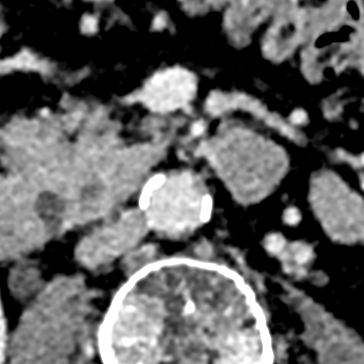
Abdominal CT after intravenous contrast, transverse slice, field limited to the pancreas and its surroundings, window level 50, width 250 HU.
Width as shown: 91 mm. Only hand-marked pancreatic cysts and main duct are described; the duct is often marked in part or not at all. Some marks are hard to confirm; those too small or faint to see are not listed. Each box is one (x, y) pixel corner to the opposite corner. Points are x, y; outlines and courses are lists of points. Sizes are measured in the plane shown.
Pancreatic cystic lesion, about 3 mm in this plane. The main pancreatic duct is cut across, about 4 mm in diameter. Cyst at (147, 130). Position of the main duct: (89, 192).